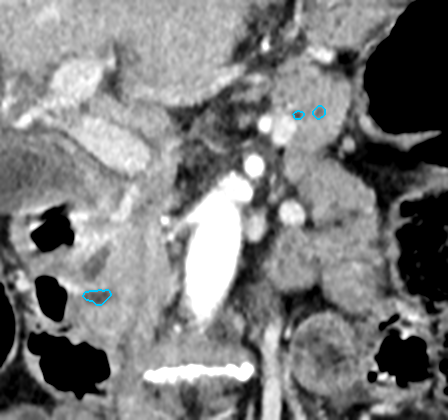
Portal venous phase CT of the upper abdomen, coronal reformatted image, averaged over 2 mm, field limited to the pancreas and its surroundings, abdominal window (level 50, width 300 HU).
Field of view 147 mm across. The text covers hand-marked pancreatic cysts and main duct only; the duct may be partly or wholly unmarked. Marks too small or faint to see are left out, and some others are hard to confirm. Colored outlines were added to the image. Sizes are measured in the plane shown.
- Outlines: The structure outlined in blue is the main pancreatic duct.
- Main duct: The main duct is cut in three separate segments on this plane, about 4 mm wide.
- Impression: Main duct up to about 4 mm wide where seen.